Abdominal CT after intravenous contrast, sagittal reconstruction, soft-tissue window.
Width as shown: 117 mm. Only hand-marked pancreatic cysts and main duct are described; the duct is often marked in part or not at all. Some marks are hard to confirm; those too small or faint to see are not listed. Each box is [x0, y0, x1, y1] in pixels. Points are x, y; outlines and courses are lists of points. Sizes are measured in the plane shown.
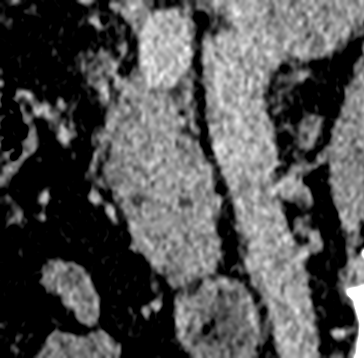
- Cysts: A cystic lesion is seen in the pancreas; it measures about 5 mm here.
- Position: Cyst at (137, 201).
- Impression: Pancreatic cystic lesion, up to 5 mm.